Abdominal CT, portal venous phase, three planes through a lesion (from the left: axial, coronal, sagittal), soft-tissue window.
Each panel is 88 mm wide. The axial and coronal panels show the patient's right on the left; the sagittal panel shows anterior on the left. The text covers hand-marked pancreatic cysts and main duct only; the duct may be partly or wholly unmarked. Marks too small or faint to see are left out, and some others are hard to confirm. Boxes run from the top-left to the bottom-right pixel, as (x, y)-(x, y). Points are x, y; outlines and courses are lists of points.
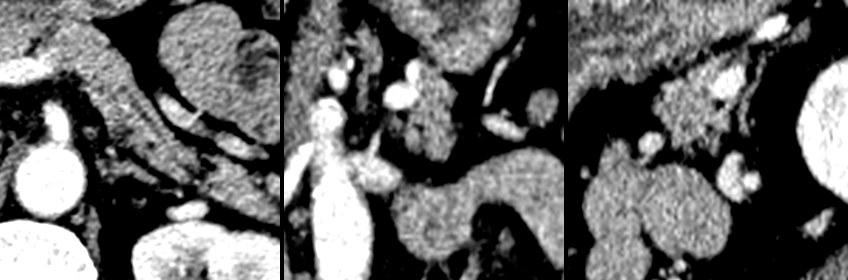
- Lesion: Pancreatic cystic lesion, seen in three planes. Dimensions on these planes: 3 (transverse) x 3 (AP) x 3 (craniocaudal) mm. One further cystic lesion is also in view.
- Main duct: The main duct can be seen on the axial and sagittal panels, about 3 mm wide.
- Position: Position of the cyst on the axial panel: (150, 145). Position of the cyst on the coronal panel: (420, 129). Cyst on the sagittal panel at (709, 129).
- Impression: 3 mm cystic lesion in the pancreas.